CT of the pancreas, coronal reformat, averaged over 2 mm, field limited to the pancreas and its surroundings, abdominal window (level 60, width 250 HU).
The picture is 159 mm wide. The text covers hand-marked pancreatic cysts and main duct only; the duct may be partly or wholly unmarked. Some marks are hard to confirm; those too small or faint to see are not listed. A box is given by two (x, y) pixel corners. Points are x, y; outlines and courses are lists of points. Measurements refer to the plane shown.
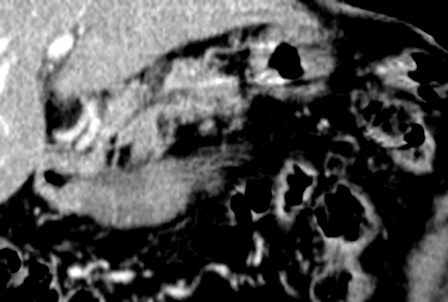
Findings: Pancreatic cystic lesion, about 13 x 8 mm in this plane. It comes within 1 mm of the main duct here. The main pancreatic duct meets this plane in four places, about 3 mm in diameter. Position of the cyst: (148, 67)-(172, 103). Position of the first duct segment: (127, 122). The second duct segment runs through (135, 114) (148, 103). Third duct segment: (184, 93). Position of the fourth duct segment: (218, 102).
Conclusion: 13 mm cystic lesion in the pancreas. Main duct up to about 3 mm wide where seen.